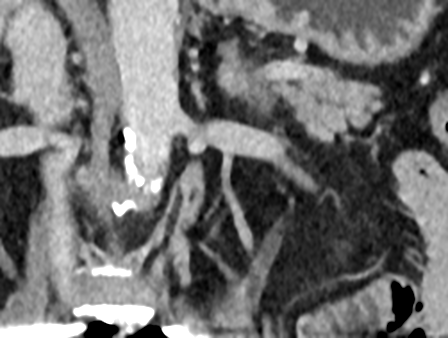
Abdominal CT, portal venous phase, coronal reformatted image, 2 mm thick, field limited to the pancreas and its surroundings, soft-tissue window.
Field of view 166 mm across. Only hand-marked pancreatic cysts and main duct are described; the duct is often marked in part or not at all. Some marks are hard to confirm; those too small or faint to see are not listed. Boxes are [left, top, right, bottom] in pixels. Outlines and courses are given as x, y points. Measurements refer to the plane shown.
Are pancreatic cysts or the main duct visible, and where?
This plane does not pass through a cyst. The main pancreatic duct meets this plane in two places, about 3 mm wide. Course of the first duct segment: 318,99 327,102. Second duct segment: (340, 105).